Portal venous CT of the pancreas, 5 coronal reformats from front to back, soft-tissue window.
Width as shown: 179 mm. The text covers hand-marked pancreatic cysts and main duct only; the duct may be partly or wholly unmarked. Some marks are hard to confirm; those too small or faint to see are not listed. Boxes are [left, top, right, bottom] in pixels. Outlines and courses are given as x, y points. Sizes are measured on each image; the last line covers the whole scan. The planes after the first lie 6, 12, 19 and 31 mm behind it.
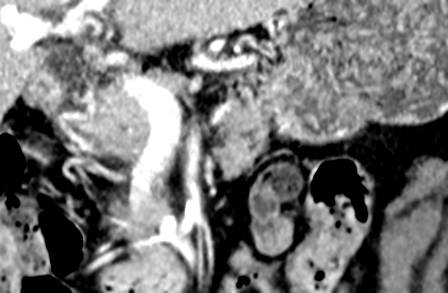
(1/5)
This plane does not pass through a cyst. The main pancreatic duct meets this plane in two places, about 3 mm in caliber. First duct segment at (123, 127). Position of the second duct segment: (250, 134).
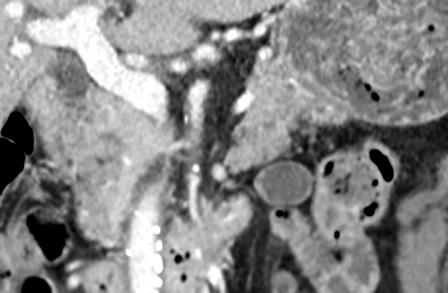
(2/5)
The main duct crosses this plane, about 3 mm in caliber. Position of the main duct: (269, 125).
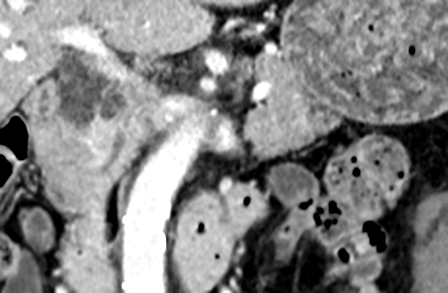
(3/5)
This plane shows a cyst in the pancreas, about 11 x 8 mm. It measures about 25 HU. Position of the cyst: [102, 92, 124, 115].
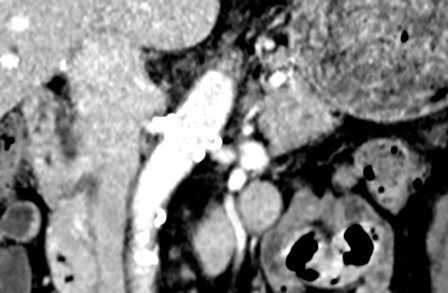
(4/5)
This plane shows a cyst in the pancreas, about 5 mm. The main pancreatic duct is cut across, about 3 mm in diameter. Cyst: [44, 152, 50, 164]. Main duct: (307, 115).
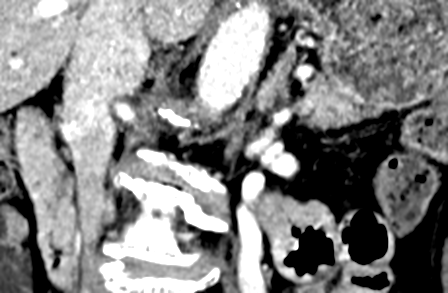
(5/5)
No pancreatic cyst is seen on this plane. The main pancreatic duct is cut across, about 2 mm in caliber. Main duct: (332, 110).
IMPRESSION: Largest pancreatic cyst up to 12 mm. Main pancreatic duct up to about 3 mm.